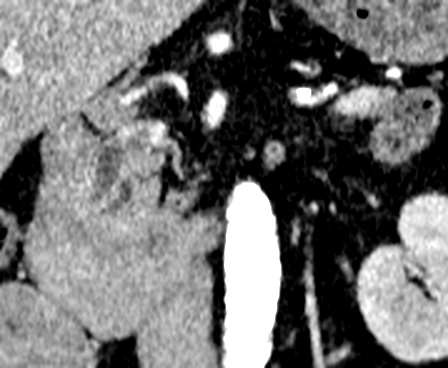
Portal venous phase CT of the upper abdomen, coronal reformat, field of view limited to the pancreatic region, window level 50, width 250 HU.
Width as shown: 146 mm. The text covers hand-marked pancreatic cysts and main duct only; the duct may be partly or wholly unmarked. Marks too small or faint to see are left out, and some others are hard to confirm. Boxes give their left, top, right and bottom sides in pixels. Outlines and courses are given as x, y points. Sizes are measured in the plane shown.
- Cysts: This plane does not pass through a cyst.
- Main duct: The main duct crosses this plane, about 4 mm in caliber.
- Position: Main duct at (124, 196).
- Impression: Main duct up to about 4 mm wide where seen.